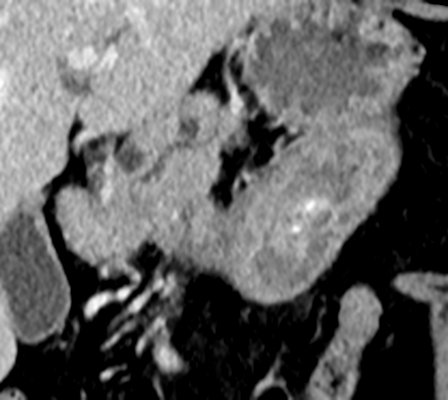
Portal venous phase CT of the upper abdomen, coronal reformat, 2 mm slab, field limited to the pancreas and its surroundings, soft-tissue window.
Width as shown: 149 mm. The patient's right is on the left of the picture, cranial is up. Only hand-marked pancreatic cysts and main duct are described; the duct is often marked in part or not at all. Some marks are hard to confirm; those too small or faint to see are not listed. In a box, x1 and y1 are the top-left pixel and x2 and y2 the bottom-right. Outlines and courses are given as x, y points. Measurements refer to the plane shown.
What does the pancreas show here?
Two pancreatic cysts are seen on this plane. They are listed from left to right on the picture. The first is about 10 x 9 mm. The second is about 8 x 7 mm. The attenuation of the first is about 5 HU; the surrounding tissue measures about 75 HU. The second measures about 15 HU. The second lies less than 1 mm from the main pancreatic duct on this image. The main duct can be followed for about 20 mm on this plane, about 3 mm in diameter. The edge of the first cyst runs through 127,144 131,144 138,148 143,158 143,163 130,172 126,172 118,161 119,150. The edge of the second cyst runs through 188,118 195,119 198,124 198,129 193,140 185,140 178,135 179,123. Course of the main duct: 147,176 163,156 187,145.